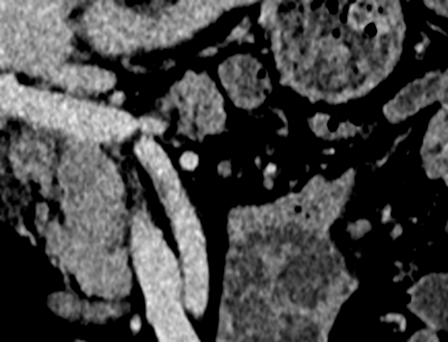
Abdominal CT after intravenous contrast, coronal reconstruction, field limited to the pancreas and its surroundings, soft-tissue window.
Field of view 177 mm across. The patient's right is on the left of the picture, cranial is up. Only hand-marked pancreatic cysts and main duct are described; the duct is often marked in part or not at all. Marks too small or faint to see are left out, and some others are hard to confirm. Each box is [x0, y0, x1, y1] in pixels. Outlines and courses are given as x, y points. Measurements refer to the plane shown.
Findings: There is a pancreatic cyst, measuring about 11 x 7 mm on this plane. The main duct crosses this plane, about 3 mm in caliber. The edge of the cyst runs through 157,101 162,102 160,110 168,117 169,120 164,121 153,116 143,115 149,111 152,108 153,104. Main duct: (207, 107).
Summary: Cyst in the pancreas. Main pancreatic duct up to about 3 mm in this view.